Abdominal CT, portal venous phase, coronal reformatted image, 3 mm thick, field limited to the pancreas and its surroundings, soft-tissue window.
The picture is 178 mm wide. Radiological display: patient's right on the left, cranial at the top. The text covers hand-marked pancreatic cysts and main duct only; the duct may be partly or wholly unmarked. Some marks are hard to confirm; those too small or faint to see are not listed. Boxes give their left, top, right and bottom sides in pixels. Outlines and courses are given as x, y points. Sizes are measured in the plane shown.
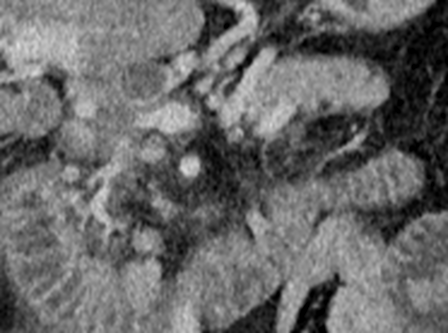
- Cysts: No pancreatic cyst is seen on this plane.
- Main duct: The main duct crosses this plane, about 3 mm wide.
- Position: Main duct at (338, 77).
- Impression: Main duct up to about 3 mm wide where seen.